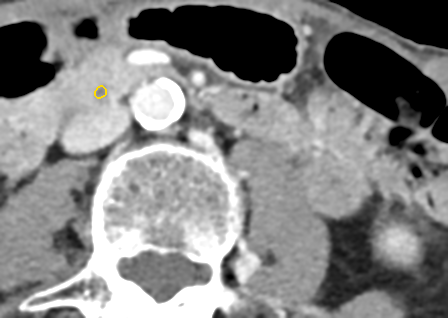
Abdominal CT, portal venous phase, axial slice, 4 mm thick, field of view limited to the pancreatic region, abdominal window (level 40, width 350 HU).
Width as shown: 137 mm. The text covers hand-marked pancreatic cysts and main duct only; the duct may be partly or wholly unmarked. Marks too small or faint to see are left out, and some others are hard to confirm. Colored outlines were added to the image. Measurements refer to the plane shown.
{"outlines": "The yellow outline marks the main pancreatic duct.", "cysts": "No pancreatic cyst is seen on this slice.", "main duct": "The main pancreatic duct is cut across, about 3 mm in diameter.", "impression": "Main duct up to about 3 mm wide where seen."}